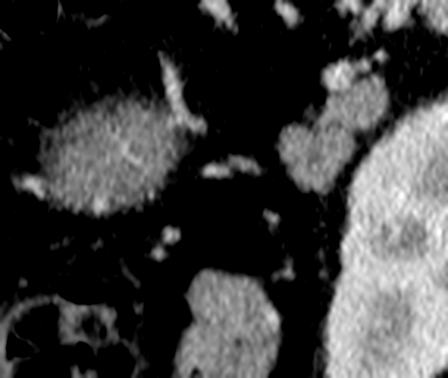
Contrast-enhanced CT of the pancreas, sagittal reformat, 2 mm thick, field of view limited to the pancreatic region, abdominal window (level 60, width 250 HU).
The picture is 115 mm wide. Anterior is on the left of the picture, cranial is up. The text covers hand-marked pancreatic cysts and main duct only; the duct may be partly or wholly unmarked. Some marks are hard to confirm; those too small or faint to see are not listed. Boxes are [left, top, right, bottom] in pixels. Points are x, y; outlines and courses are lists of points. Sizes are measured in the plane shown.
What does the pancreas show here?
This plane shows a cyst in the pancreas, about 6 x 3 mm. Position of the cyst: [308, 145, 320, 166].